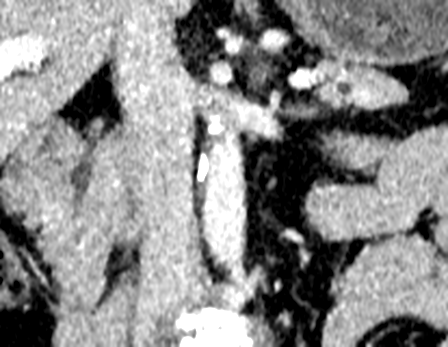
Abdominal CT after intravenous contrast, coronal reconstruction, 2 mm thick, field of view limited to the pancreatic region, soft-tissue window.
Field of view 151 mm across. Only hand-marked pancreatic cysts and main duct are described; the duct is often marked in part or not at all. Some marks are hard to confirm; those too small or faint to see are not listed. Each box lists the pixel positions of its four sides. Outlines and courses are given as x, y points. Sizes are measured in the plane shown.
Findings: Pancreatic cystic lesion, about 6 x 5 mm in this plane. Cyst at left=337, top=81, right=352, bottom=96.
Summary: Cystic lesion in the pancreas.